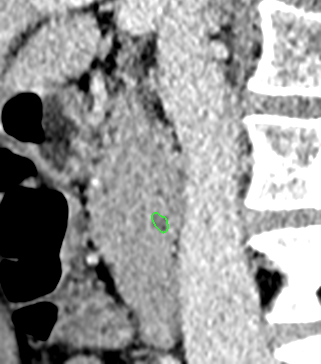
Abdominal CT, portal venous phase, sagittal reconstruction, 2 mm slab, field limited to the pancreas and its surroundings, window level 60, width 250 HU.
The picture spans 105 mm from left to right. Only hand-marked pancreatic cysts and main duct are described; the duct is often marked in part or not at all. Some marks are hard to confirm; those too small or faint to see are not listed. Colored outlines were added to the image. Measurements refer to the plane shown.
FINDINGS: The structure outlined in green is a cystic lesion of the pancreas. This plane shows a cyst in the pancreas, about 7 x 4 mm.
IMPRESSION: Pancreatic cyst, up to 7 mm.